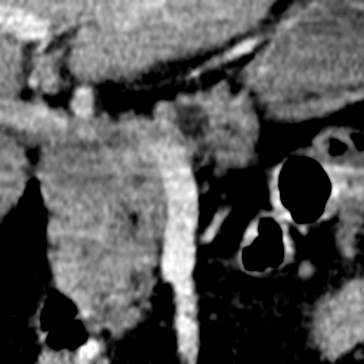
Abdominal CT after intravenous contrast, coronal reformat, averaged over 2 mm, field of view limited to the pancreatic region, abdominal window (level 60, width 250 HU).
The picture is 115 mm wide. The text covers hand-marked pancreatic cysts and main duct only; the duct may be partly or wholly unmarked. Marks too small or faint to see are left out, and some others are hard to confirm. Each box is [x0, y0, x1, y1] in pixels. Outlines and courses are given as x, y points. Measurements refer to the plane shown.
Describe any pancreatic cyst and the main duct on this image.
This plane shows a cystic lesion in the pancreas, about 13 x 10 mm. Its attenuation is about -20 HU. The main pancreatic duct meets this plane in two places, about 4 mm wide. Position of the cyst: [174, 105, 209, 141]. First duct segment: (134, 218). Position of the second duct segment: (229, 128).